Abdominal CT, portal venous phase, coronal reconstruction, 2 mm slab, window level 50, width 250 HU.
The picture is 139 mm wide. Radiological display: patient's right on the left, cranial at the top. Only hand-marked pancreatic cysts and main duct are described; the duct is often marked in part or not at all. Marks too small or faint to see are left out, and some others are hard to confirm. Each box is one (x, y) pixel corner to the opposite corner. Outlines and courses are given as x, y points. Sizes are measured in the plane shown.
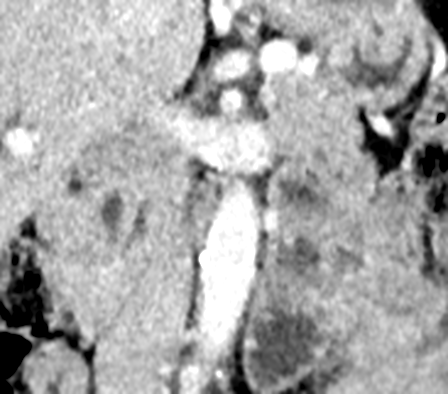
On this image: This plane does not pass through a cyst. The main pancreatic duct runs in this plane for about 14 mm, about 3 mm in caliber. The main duct runs through 128,244 140,211.
Summary: Main pancreatic duct up to about 3 mm in this view.